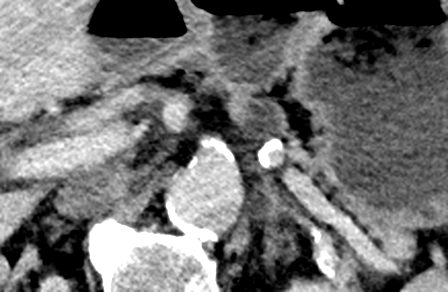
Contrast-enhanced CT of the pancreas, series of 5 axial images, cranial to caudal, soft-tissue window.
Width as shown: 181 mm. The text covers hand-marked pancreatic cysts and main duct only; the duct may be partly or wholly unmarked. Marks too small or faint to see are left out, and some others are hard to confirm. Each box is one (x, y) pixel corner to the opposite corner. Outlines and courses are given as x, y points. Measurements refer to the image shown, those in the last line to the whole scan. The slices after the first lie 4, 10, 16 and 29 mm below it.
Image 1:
There is a pancreatic cystic lesion, measuring about 1.8 x 1.6 cm on this slice. Cyst at (240, 101) to (280, 139).
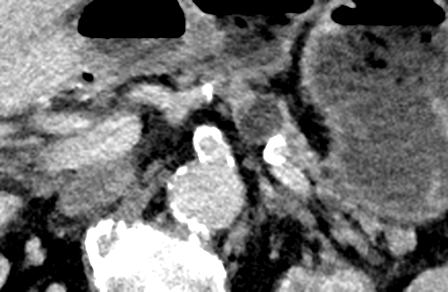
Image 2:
A cystic lesion is seen in the pancreas; it measures about 2.0 x 1.8 cm here. Cyst at (238, 97) to (283, 142).
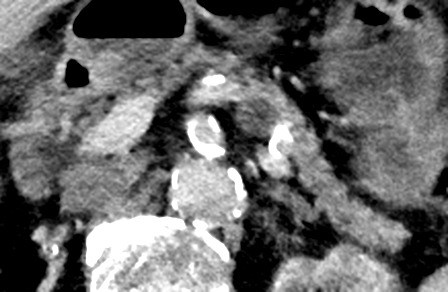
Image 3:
A cystic lesion is seen in the pancreas; it measures about 1.6 x 1.4 cm here. Its attenuation is about 25 HU. Cyst: (239, 98) to (273, 134).
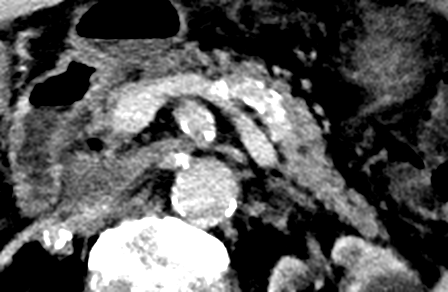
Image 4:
The main duct crosses this plane, about 4 mm in diameter. Main duct: (302, 149).
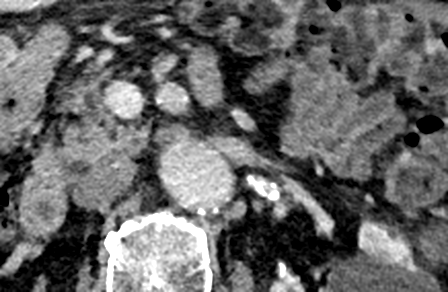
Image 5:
Pancreatic cystic lesion, about 6 by 5 mm in this plane. Cyst at (75, 133) to (89, 144).
IMPRESSION: Largest pancreatic cystic lesion up to 22 mm.